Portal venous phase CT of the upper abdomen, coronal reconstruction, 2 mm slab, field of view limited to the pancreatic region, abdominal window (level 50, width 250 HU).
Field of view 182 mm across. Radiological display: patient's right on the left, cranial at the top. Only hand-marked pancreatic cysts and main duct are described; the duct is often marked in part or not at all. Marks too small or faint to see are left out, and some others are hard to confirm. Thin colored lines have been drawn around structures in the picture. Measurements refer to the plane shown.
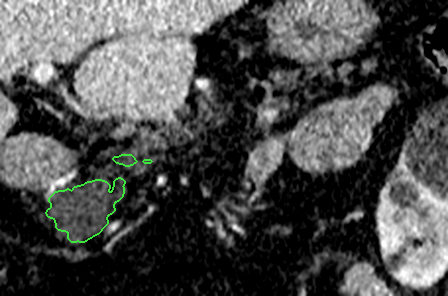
The structure outlined in green is a cystic lesion of the pancreas. A single pancreatic lesion appears as two separate cystic areas that join on other planes. They are listed from left to right on the picture. The first is about 34 x 22 mm. The second measures about 9 by 4 mm.